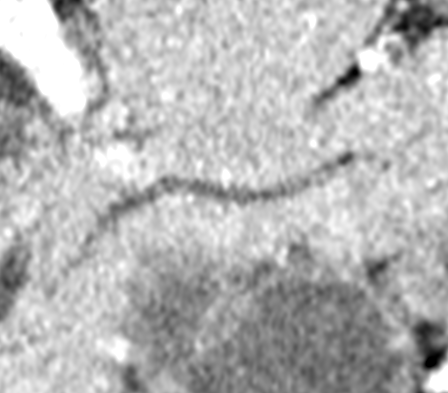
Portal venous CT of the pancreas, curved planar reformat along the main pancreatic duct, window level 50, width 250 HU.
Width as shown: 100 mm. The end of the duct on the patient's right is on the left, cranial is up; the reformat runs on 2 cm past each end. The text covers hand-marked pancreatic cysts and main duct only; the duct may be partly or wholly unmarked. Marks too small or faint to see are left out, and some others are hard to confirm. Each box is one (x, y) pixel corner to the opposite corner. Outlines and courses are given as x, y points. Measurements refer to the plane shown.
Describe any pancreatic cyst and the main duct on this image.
Pancreatic cystic lesion, about 5 mm in this plane. It lies less than 1 mm from the main pancreatic duct on this image. The main duct can be followed for about 70 mm on this reformat, about 3 mm in diameter. Position of the cyst: (87, 251). The main duct runs through 88,238 134,197 198,186 249,197 315,177 369,156.